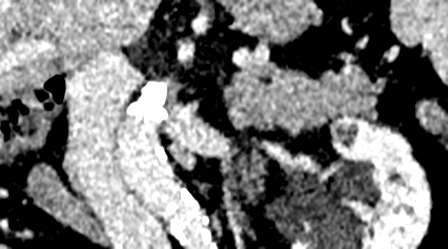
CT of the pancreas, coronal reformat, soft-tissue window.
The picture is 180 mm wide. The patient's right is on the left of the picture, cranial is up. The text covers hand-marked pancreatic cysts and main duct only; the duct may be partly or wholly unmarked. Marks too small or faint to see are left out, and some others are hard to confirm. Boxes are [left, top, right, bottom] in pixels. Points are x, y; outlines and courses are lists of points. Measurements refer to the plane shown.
FINDINGS: This plane shows a cyst in the pancreas, about 6 by 4 mm. Cyst at [260, 72, 271, 85].
Summary: Pancreatic cyst.